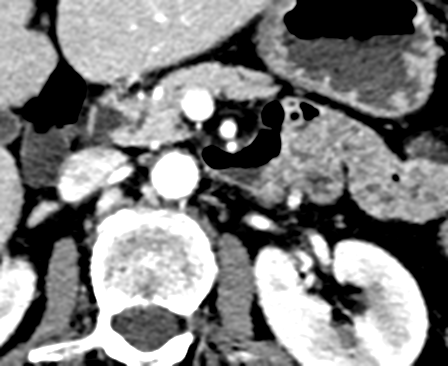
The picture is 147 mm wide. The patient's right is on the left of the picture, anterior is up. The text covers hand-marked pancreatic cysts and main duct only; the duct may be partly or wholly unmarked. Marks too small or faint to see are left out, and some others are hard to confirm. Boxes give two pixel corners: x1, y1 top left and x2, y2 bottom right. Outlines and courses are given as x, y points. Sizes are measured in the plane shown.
Portal venous phase CT of the upper abdomen, axial slice, averaged over 3 mm, abdominal window (level 60, width 250 HU).
On this image: This slice does not pass through a cyst. The main pancreatic duct meets this plane in two places, about 3 mm in caliber. First duct segment: (139, 123). Second duct segment at (178, 87).
IMPRESSION: Main pancreatic duct up to about 3 mm in this view.